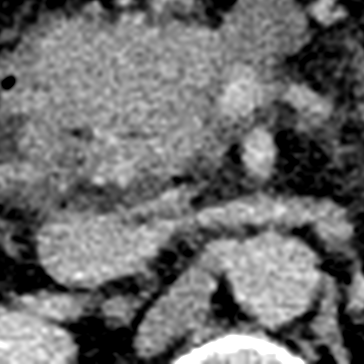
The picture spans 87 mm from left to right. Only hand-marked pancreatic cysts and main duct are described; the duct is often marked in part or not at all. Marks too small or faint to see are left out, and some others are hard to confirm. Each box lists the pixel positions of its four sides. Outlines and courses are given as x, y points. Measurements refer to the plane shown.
Portal venous phase CT of the upper abdomen, axial image, averaged over 3 mm, soft-tissue window.
This slice shows a cystic lesion in the pancreas, about 5 mm. Position of the cyst: left=122, top=128, right=143, bottom=138.